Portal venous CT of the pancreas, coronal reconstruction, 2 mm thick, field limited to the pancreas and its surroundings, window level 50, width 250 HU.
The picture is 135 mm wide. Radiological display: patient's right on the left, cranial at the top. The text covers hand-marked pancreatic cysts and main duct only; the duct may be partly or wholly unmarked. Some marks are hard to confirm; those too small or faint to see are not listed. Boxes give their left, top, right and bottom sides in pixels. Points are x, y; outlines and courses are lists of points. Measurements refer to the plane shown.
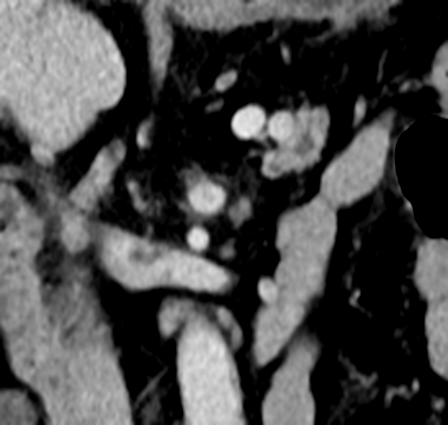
- Cysts: Pancreatic cyst, about 8 x 6 mm in this plane.
- Position: Position of the cyst: left=293, top=131, right=314, bottom=156.
- Impression: Pancreatic cyst, up to 8 mm.